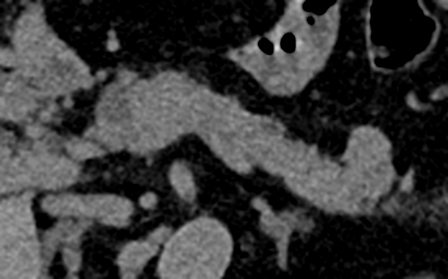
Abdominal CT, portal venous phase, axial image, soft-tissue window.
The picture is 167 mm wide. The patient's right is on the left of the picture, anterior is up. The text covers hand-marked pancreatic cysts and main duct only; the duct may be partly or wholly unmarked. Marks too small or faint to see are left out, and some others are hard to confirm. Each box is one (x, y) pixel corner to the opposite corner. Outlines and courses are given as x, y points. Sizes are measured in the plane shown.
Findings: Pancreatic cystic lesion, about 13 x 12 mm in this plane. Its attenuation is about 10 HU. Position of the cyst: (101, 90) to (131, 124).
Summary: Cystic lesion in the pancreas.